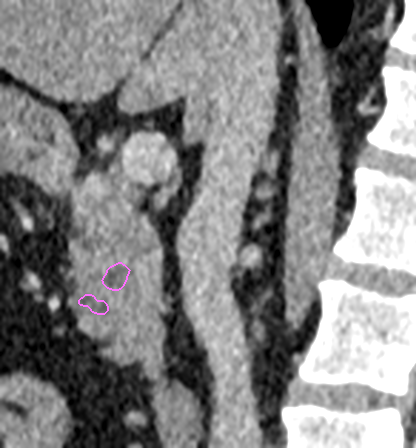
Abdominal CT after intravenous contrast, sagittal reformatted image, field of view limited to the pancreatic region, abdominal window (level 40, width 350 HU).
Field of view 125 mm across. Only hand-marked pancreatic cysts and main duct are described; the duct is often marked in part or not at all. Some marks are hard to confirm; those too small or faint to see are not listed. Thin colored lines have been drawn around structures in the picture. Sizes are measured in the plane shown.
Findings: The structures outlined in pink are cystic lesions of the pancreas. Two pancreatic cysts are seen on this plane. They are listed from left to right on the picture. The first is about 9 by 4 mm. The second is about 8 by 7 mm. The attenuation of the second is about 20 HU; the surrounding tissue measures about 70 HU.
Summary: Two pancreatic cysts in this view.